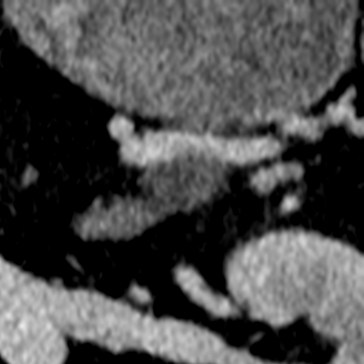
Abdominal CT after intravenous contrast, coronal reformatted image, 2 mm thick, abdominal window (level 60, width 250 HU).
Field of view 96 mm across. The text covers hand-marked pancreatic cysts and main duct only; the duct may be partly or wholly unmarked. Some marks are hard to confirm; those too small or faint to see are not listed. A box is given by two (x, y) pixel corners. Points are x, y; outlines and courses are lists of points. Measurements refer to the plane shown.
- Cysts: A cystic lesion is seen in the pancreas; it measures about 24 x 15 mm here.
- Position: Position of the cyst: (138, 155)-(227, 210).
- Impression: Cystic lesion in the pancreas.